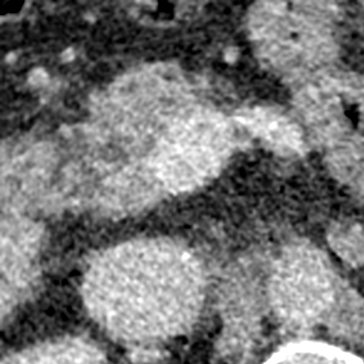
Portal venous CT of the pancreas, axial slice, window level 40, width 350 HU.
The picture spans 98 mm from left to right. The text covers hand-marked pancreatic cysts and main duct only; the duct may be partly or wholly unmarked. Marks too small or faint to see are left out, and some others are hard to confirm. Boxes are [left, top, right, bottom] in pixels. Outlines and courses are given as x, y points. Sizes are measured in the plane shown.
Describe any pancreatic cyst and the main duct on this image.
Pancreatic cyst, about 6 by 5 mm in this plane. Position of the cyst: [99, 142, 120, 161].